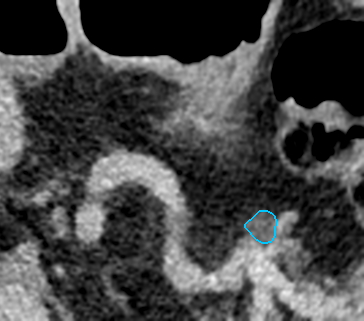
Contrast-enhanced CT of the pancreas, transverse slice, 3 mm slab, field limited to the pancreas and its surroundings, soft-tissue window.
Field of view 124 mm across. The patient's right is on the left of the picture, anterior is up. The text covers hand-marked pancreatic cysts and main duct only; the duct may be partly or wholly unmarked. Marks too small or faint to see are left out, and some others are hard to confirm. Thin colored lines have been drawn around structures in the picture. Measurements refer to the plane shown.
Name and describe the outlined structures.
The structure outlined in blue is a cystic lesion of the pancreas. There is a pancreatic cyst, measuring about 1.1 x 1.0 cm on this slice.